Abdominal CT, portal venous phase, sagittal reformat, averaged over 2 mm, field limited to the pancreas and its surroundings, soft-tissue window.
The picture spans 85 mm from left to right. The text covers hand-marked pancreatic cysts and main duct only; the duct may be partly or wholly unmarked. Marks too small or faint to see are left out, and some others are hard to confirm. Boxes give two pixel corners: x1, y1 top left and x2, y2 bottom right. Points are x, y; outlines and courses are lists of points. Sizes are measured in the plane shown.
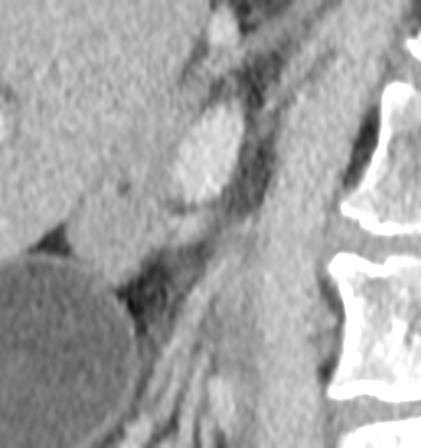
Findings: No pancreatic cyst is seen on this plane. The main pancreatic duct is cut across, about 3 mm in diameter. Position of the main duct: (124, 186).
Conclusion: Main pancreatic duct up to about 3 mm in this view.